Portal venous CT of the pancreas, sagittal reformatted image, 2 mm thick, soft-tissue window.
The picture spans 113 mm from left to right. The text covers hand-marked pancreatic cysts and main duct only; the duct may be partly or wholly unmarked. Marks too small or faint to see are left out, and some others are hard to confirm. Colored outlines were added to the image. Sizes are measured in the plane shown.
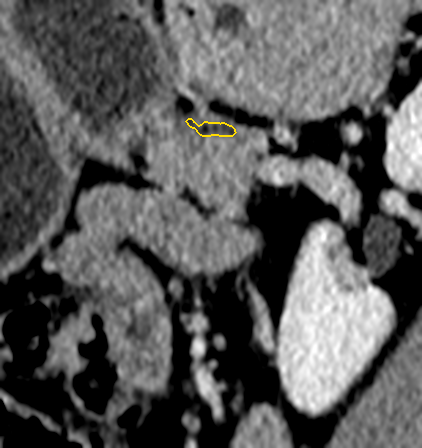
- Outlines: The yellow outline marks the main pancreatic duct.
- Cysts: No pancreatic cyst is seen on this plane.
- Main duct: A 13 mm stretch of the main pancreatic duct lies in the plane, about 3 mm in diameter.
- Impression: Main pancreatic duct up to about 3 mm in this view.